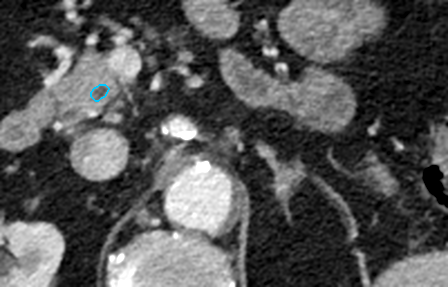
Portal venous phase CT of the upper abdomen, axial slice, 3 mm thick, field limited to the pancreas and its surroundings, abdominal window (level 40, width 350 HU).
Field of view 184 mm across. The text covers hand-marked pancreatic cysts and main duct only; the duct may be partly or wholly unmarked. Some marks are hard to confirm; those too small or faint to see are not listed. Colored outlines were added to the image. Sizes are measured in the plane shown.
Description: The structure outlined in blue is the main pancreatic duct. This slice does not pass through a cyst. The main pancreatic duct is cut across, about 5 mm in caliber.
Impression: Main pancreatic duct up to about 5 mm in this view.